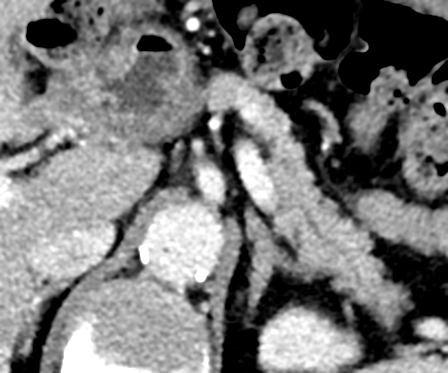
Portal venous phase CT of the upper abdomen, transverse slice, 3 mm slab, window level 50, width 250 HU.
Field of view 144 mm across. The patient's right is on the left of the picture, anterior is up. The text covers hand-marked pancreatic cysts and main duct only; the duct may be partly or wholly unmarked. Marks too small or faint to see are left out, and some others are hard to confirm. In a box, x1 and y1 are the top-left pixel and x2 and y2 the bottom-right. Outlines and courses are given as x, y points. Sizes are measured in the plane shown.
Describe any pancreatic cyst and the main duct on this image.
This slice does not pass through a cyst. The main pancreatic duct meets this plane in two places, about 3 mm wide. The first duct segment runs through 307,213 318,234. Position of the second duct segment: (342, 252).